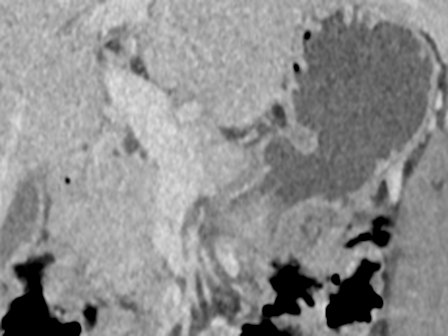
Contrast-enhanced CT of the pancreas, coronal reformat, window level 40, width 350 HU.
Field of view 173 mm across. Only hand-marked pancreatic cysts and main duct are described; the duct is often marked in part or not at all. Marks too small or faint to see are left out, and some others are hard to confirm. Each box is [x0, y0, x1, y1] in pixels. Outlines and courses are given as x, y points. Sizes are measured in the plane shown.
On this image: This plane shows a cyst in the pancreas, about 10 x 6 mm. The main duct crosses this plane, about 2 mm in caliber. The edge of the cyst runs through 128,129 139,141 138,149 130,153 128,153 124,148 124,141. Position of the main duct: (115, 152).
Conclusion: Pancreatic cyst. Main duct up to about 2 mm wide where seen.